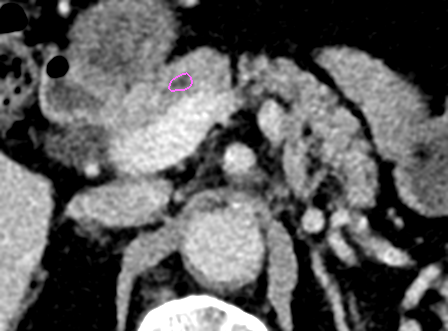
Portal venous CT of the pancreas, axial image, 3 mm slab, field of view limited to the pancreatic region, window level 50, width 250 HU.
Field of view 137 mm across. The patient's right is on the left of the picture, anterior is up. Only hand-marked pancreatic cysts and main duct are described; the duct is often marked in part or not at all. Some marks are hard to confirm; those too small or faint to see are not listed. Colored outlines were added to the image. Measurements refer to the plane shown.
Description: The structure outlined in pink is the main pancreatic duct. This slice does not pass through a cyst. The main duct crosses this plane, about 4 mm in caliber.
Impression: Main pancreatic duct up to about 4 mm in this view.